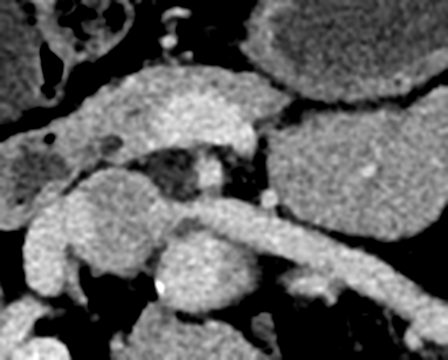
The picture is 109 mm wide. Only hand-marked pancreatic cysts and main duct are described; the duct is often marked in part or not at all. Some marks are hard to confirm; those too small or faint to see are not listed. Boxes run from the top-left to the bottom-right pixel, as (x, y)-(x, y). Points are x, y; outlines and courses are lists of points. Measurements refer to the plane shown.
Contrast-enhanced CT of the pancreas, axial image, averaged over 3 mm, field of view limited to the pancreatic region, abdominal window (level 70, width 220 HU).
{"cysts": "This slice does not pass through a cyst.", "main duct": "The main duct crosses this plane, about 2 mm in diameter.", "position": "Position of the main duct: (135, 111).", "impression": "Main pancreatic duct up to about 2 mm in this view."}